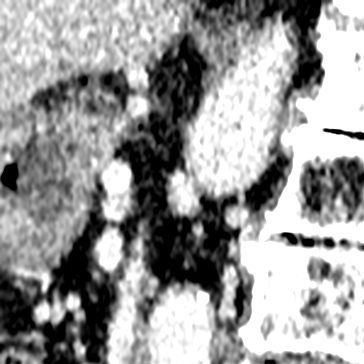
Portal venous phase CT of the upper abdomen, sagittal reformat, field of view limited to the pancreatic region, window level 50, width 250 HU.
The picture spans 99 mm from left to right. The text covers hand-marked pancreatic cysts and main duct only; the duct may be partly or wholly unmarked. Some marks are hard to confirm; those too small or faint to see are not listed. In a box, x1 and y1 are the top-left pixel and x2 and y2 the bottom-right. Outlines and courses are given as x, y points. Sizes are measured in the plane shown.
Findings: A cystic lesion is seen in the pancreas; it measures about 9 x 6 mm here. Cyst at x1=84 y1=91 x2=111 y2=117.
Impression: Pancreatic cystic lesion.